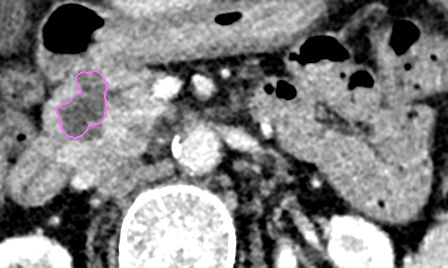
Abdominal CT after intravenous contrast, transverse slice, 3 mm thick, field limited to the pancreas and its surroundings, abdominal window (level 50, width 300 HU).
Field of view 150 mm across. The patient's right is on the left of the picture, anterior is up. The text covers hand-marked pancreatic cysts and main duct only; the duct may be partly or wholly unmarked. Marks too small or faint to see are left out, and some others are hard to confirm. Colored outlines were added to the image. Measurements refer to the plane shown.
The pink outline marks a pancreatic cyst. There is a pancreatic cystic lesion, measuring about 23 by 14 mm on this slice. Its attenuation is about 25 HU.